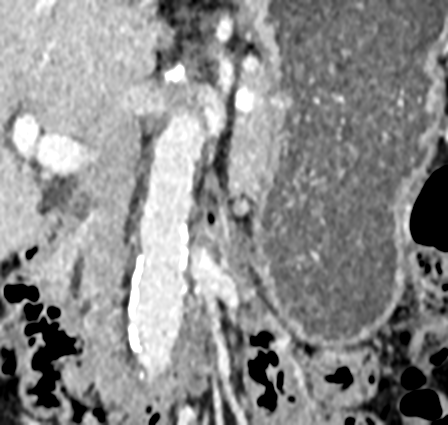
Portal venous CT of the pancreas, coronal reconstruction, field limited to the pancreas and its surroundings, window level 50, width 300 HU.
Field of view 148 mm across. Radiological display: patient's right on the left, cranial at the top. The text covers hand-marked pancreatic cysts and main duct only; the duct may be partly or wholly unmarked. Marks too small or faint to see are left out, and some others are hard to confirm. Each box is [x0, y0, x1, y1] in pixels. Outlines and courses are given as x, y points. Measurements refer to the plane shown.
- Cysts: This plane does not pass through a cyst.
- Main duct: The main duct crosses this plane, about 4 mm in diameter.
- Position: Main duct: (84, 308).
- Impression: Main pancreatic duct up to about 4 mm in this view.